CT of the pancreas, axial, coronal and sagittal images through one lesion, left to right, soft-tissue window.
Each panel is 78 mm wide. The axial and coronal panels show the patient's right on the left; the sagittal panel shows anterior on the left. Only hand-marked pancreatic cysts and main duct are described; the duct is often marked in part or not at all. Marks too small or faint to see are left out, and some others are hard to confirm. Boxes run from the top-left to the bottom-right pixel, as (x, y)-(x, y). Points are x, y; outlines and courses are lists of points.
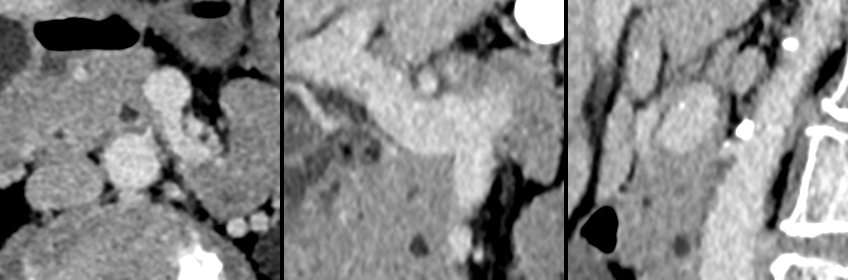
All three panels show a cyst in the pancreas. Here it spans about 5 mm from side to side, 4 mm from front to back and 6 mm from top to bottom. Part of it lies outside these three planes; its longest dimension is about 10 mm. The main duct can be seen on the coronal and sagittal panels, about 3 mm wide. Position of the cyst on the axial panel: (120, 105)-(137, 120). Position of the cyst on the coronal panel: (409, 235)-(427, 257). Cyst on the sagittal panel: (673, 235)-(688, 257).